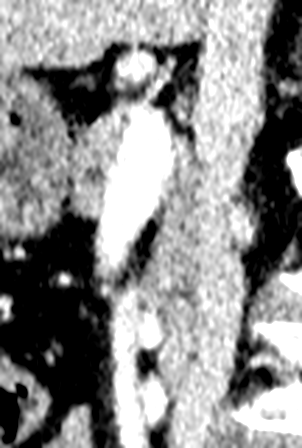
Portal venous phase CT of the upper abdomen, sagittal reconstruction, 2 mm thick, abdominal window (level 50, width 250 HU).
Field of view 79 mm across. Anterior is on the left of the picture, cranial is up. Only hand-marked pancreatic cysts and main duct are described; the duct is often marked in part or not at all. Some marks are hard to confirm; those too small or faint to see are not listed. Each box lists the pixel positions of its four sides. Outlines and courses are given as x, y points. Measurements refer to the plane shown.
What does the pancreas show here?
A cyst is seen in the pancreas; it measures about 7 x 6 mm here. Position of the cyst: left=81, top=165, right=104, bottom=187.